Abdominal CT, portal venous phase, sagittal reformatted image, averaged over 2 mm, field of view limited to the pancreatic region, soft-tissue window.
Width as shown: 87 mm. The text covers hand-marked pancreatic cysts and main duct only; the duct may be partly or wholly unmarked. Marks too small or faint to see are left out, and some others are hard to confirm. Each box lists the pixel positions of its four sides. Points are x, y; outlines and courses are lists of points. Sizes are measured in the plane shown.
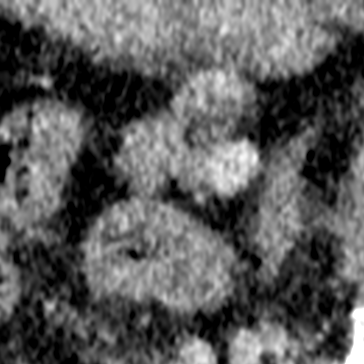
{"cysts": "A cyst is seen in the pancreas; it measures about 2.0 x 1.0 cm here.", "position": "The edge of the cyst runs through (246, 101) (253, 105) (255, 114) (241, 120) (211, 148) (192, 150) (183, 144) (179, 136) (179, 129) (185, 111) (196, 110) (212, 114) (233, 111).", "impression": "Cyst in the pancreas."}